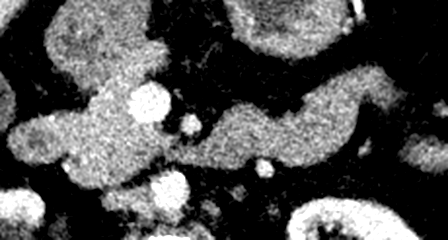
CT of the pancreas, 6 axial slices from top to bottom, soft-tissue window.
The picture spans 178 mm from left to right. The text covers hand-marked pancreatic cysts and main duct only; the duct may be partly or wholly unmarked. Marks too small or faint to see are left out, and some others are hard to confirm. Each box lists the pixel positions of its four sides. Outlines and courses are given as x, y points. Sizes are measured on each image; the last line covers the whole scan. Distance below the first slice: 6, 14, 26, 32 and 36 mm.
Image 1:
No pancreatic cyst is seen on this slice. The main duct crosses this plane, about 3 mm wide. Position of the main duct: (110, 152).
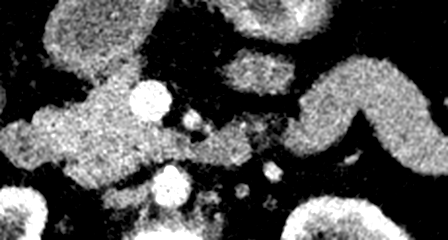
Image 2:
No pancreatic cyst is seen on this slice. The main duct crosses this plane, about 3 mm wide. Main duct: (99, 159).
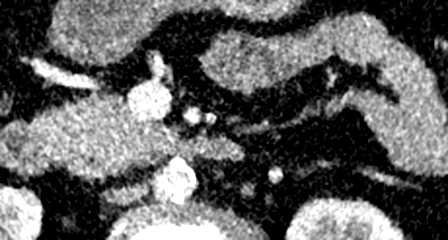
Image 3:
This slice does not pass through a cyst. The main pancreatic duct is cut across, about 2 mm in diameter. Main duct: (90, 161).
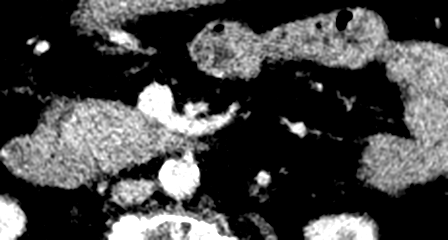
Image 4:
There is a pancreatic cyst, measuring about 6 by 3 mm on this slice. Position of the cyst: left=60, top=108, right=71, bottom=119.
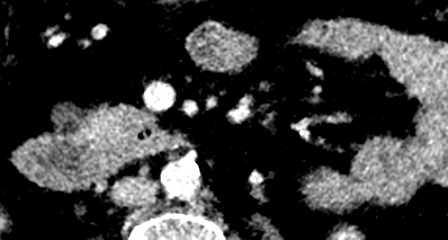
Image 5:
A cyst is seen in the pancreas; it measures about 13 x 10 mm here. The edge of the cyst runs through (64, 102) (73, 104) (81, 112) (81, 122) (75, 130) (68, 130) (64, 126) (59, 124) (53, 116) (55, 107).
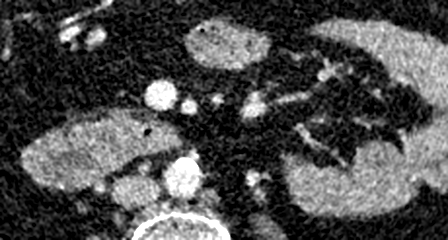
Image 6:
There is a pancreatic cyst, measuring about 4 mm on this slice. Cyst at (69, 113).
Impression: Pancreatic cyst, up to 14 mm.